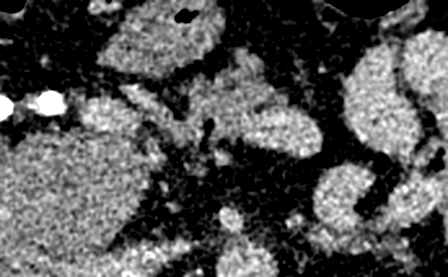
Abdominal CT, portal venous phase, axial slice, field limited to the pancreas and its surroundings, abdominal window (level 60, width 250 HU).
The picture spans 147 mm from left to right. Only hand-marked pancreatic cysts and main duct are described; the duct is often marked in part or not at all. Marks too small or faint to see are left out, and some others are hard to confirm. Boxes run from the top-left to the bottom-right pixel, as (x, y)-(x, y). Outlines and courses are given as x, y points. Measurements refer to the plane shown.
- Cysts: A cyst is seen in the pancreas; it measures about 4 mm here.
- Position: Cyst: (232, 86).
- Impression: Pancreatic cyst.